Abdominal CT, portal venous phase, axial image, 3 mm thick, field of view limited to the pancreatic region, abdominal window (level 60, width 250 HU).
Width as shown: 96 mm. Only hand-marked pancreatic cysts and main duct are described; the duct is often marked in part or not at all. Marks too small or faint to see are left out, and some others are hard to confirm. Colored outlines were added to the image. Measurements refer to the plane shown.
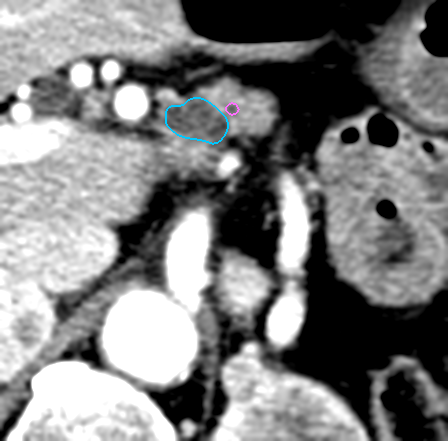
FINDINGS: The structure outlined in blue is a cystic lesion of the pancreas. The structure outlined in pink is the main pancreatic duct. There is a pancreatic cystic lesion, measuring about 13 x 9 mm on this slice. It measures about 35 HU. The main duct crosses this plane, about 2 mm in diameter.
IMPRESSION: Pancreatic cystic lesion, up to 13 mm. Main pancreatic duct up to about 2 mm in this view.